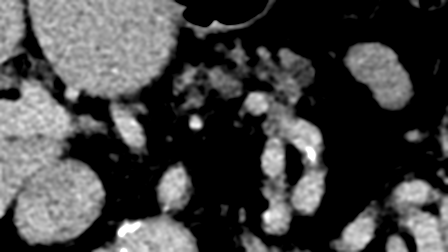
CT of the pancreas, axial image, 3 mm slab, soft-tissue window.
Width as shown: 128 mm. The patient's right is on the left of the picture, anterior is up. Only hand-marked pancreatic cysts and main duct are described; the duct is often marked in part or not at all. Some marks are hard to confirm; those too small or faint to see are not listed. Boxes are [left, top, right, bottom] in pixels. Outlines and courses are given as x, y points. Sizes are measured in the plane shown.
{"cysts": "This slice shows a cyst in the pancreas, about 7 x 6 mm.", "measurements": "It measures about 10 HU.", "position": "Cyst at [288, 61, 312, 82].", "impression": "Pancreatic cyst, up to 7 mm."}